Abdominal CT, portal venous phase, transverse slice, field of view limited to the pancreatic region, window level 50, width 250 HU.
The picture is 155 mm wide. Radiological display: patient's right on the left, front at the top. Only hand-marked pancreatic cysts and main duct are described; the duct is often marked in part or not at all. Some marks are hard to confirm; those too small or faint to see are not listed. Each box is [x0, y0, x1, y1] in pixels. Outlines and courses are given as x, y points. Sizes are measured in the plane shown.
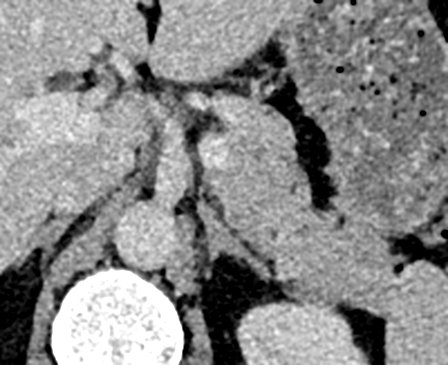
This slice shows a cystic lesion in the pancreas, about 3 mm. The main pancreatic duct is cut across, about 2 mm wide. Cyst at (273, 235). Position of the main duct: (260, 151).